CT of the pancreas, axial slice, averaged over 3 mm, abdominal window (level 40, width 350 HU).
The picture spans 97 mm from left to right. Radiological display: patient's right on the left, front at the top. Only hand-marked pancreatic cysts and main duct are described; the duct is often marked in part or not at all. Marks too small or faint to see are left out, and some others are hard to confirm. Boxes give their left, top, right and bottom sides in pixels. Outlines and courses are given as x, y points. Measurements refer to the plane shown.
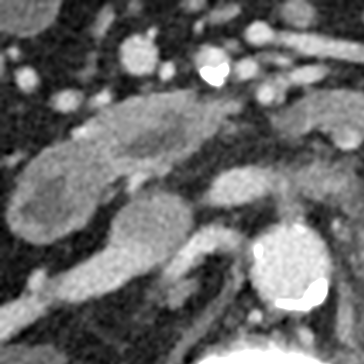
- Cysts: A cystic lesion is seen in the pancreas; it measures about 2.1 x 1.0 cm here.
- Measurements: Its attenuation is about 10 HU.
- Position: Outline of the cyst: (167, 111) (184, 115) (186, 118) (184, 126) (188, 136) (183, 147) (143, 158) (118, 153) (118, 149) (125, 142) (141, 132) (168, 126) (171, 122) (164, 118) (164, 114).
- Impression: Pancreatic cystic lesion, up to 21 mm.